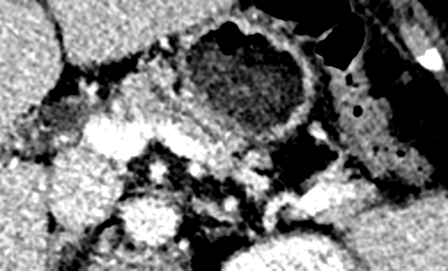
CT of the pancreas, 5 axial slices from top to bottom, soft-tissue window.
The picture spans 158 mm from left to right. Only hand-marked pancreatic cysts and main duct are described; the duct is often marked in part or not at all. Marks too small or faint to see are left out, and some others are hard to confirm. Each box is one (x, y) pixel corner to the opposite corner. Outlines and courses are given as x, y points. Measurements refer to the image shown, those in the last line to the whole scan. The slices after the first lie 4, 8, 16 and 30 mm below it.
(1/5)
No pancreatic cyst is seen on this slice. The main duct is cut in two separate segments on this slice, about 3 mm in diameter. Position of the first duct segment: (159, 94). Course of the second duct segment: 175,107 194,120 213,136.
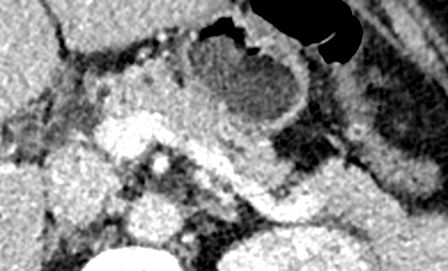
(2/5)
This slice does not pass through a cyst. The main pancreatic duct meets this plane in two places, about 3 mm in caliber. First duct segment: (149, 81). Course of the second duct segment: 219,138 239,150.
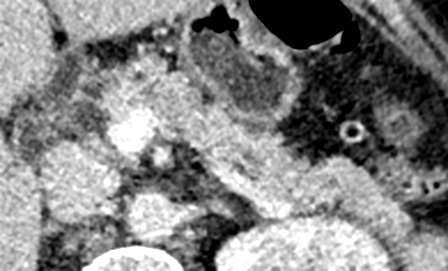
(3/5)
This slice does not pass through a cyst. The main pancreatic duct meets this plane in three places, about 3 mm in caliber. First duct segment at (137, 76). Second duct segment at (246, 156). Position of the third duct segment: (332, 181).
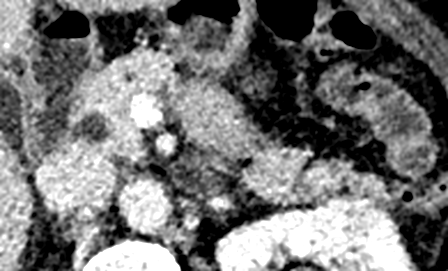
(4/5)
No pancreatic cyst is seen on this slice. The main pancreatic duct is cut across, about 3 mm wide. Position of the main duct: (128, 76).
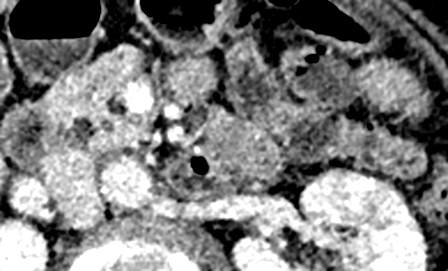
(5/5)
A cyst is seen in the pancreas; it measures about 8 by 5 mm here. Position of the cyst: (107, 98) to (126, 114).
Summary: One cyst in the pancreas, 10 mm. Main pancreatic duct up to about 3 mm.